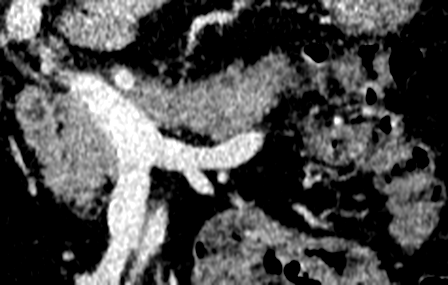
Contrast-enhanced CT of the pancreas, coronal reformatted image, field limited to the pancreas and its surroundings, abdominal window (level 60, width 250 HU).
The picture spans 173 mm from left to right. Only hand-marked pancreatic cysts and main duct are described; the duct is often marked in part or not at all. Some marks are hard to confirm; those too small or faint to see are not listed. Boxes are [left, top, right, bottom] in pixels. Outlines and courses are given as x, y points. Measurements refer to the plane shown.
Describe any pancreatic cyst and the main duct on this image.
This plane shows a cyst in the pancreas, about 9 by 4 mm. The edge of the cyst runs through 50,78 65,87 66,92 61,95 53,92 48,83 48,80.